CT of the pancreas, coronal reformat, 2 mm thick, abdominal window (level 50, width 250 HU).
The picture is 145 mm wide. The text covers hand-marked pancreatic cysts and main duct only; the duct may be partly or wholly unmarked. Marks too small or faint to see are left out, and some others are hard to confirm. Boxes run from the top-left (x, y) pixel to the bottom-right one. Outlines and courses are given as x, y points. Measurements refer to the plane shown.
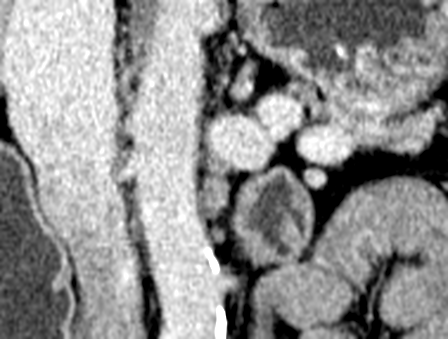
Findings: This plane does not pass through a cyst. The main duct crosses this plane, about 2 mm in diameter. Main duct: (389, 140).
Summary: Main pancreatic duct up to about 2 mm in this view.